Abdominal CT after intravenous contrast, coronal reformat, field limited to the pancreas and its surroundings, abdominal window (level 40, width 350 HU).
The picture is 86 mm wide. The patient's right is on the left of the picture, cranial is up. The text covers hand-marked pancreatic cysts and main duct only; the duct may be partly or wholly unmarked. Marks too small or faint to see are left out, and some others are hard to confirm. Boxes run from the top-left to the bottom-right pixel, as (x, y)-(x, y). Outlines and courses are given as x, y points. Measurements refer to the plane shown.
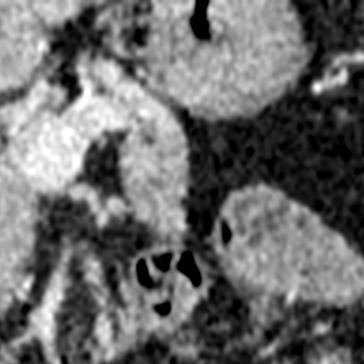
There is a pancreatic cyst, measuring about 3 mm on this plane. The main pancreatic duct is cut across, about 2 mm in diameter. Position of the cyst: (147, 138). Main duct at (151, 181).